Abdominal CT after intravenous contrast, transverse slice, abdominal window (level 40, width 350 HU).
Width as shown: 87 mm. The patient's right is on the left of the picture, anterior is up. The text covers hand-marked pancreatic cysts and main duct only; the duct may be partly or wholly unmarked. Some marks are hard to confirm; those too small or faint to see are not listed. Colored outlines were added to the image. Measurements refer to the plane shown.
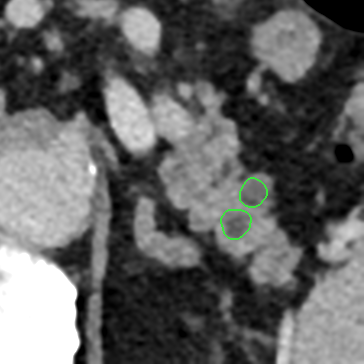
Findings: The green outlines mark pancreatic cysts. This slice shows two cysts in the pancreas. They are listed from left to right on the picture. The first is about 7 mm. The second measures about 7 x 6 mm. The first and second are under 3 mm apart and together measure about 15 x 8 mm. The attenuation of the first is about 0 HU.
Impression: Two pancreatic cysts in this view.